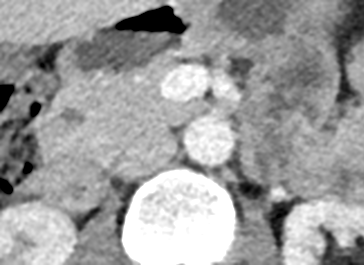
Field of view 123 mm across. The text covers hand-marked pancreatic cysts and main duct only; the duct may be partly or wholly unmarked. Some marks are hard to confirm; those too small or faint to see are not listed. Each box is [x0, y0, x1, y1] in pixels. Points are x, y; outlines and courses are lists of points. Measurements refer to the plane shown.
Abdominal CT, portal venous phase, transverse slice, 3 mm thick, field of view limited to the pancreatic region, abdominal window (level 40, width 350 HU).
Findings: A cyst is seen in the pancreas; it measures about 7 by 5 mm here. Position of the cyst: [62, 108, 82, 120].
Conclusion: Cyst in the pancreas.